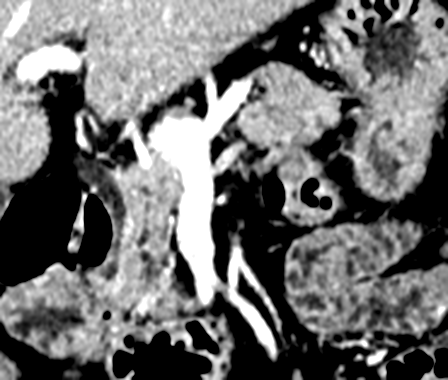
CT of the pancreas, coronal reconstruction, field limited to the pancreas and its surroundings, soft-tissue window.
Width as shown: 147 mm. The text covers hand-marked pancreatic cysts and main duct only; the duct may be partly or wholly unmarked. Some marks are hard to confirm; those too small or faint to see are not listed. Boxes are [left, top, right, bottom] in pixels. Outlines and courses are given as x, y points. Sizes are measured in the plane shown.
{"cysts": "There is a pancreatic cystic lesion, measuring about 9 x 4 mm on this plane.", "main duct": "The main duct is cut in two separate segments on this plane, about 3 mm in caliber.", "position": "Outline of the cyst: 143,252 147,252 154,261 151,275 149,277 146,277 143,272 144,262 141,257. First duct segment at (143, 189). Position of the second duct segment: (287, 88).", "impression": "Cystic lesion in the pancreas. Main duct up to about 3 mm wide where seen."}